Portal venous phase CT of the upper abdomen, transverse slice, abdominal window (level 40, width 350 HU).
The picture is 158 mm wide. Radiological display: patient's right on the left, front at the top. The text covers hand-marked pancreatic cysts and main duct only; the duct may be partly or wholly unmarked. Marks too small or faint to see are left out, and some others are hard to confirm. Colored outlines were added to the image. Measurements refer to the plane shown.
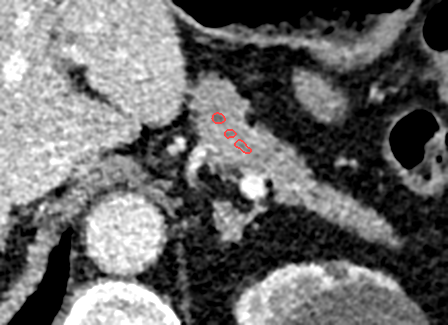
The structure outlined in red is the main pancreatic duct. No pancreatic cyst is seen on this slice. The main pancreatic duct meets this plane in three places, about 3 mm in diameter.